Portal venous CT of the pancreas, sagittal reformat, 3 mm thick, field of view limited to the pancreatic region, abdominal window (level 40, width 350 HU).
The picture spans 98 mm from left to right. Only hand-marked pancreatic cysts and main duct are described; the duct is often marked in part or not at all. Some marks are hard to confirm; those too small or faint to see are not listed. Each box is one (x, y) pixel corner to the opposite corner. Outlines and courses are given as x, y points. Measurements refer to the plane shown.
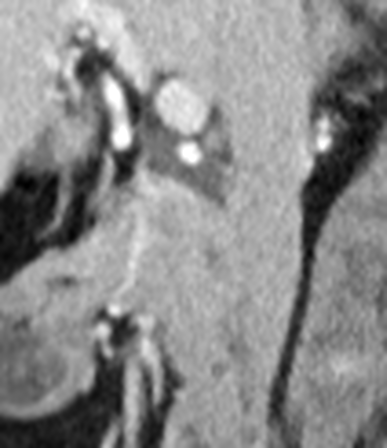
Description: The main pancreatic duct is cut across, about 3 mm in caliber. Main duct: (211, 255).
Impression: Main pancreatic duct up to about 3 mm in this view.